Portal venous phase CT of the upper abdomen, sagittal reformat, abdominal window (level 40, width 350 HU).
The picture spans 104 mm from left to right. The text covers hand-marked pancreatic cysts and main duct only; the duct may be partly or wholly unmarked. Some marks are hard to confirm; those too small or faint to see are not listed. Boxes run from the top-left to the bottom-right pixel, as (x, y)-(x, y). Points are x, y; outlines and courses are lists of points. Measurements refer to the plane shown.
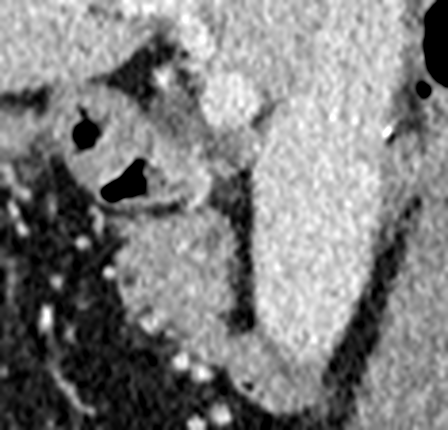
- Cysts: This plane does not pass through a cyst.
- Main duct: The main duct crosses this plane, about 3 mm in caliber.
- Position: Main duct: (206, 274).
- Impression: Main duct up to about 3 mm wide where seen.